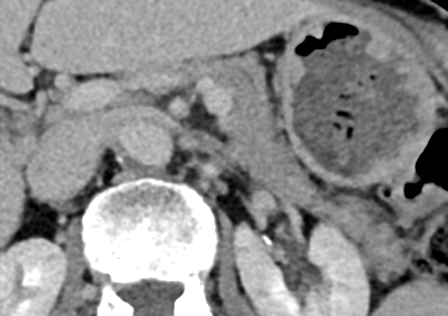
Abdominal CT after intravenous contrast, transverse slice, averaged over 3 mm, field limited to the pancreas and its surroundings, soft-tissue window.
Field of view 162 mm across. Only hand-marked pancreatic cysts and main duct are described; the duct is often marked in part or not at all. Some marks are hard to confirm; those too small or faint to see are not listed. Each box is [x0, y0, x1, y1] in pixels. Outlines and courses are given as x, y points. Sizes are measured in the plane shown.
Description: The main pancreatic duct meets this plane in two places, about 2 mm in caliber. First duct segment: (244, 72). Second duct segment at (251, 81).
IMPRESSION: Main pancreatic duct up to about 2 mm in this view.